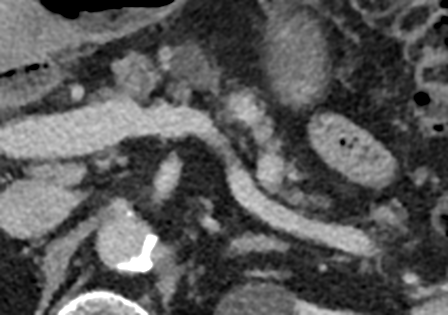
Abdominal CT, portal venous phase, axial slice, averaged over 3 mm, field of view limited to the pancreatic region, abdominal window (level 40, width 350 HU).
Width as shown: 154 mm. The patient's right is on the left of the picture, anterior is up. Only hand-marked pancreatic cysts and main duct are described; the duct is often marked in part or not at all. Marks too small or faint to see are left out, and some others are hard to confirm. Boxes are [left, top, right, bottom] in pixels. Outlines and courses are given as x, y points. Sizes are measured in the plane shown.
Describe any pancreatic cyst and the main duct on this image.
A cystic lesion is seen in the pancreas; it measures about 13 by 12 mm here. Its attenuation is about 0 HU. Position of the cyst: [171, 43, 203, 77].